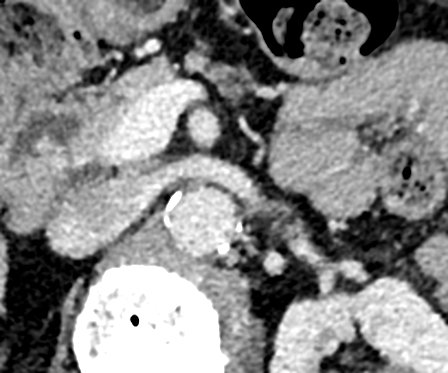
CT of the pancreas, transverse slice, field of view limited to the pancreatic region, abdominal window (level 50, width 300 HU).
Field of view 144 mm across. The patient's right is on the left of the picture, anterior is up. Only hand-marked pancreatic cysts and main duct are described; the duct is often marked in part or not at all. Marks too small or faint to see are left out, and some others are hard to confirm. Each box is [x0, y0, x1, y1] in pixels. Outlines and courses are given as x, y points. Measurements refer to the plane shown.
FINDINGS: No pancreatic cyst is seen on this slice. The main pancreatic duct is cut across, about 3 mm wide. Position of the main duct: (115, 99).
IMPRESSION: Main pancreatic duct up to about 3 mm in this view.